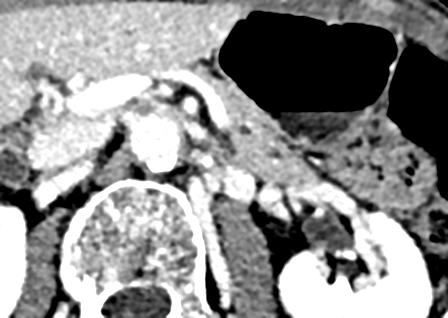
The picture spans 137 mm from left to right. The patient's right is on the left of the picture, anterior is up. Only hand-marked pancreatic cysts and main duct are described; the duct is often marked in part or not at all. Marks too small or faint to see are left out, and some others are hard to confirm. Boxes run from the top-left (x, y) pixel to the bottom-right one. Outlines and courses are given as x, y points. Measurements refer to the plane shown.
Portal venous phase CT of the upper abdomen, axial image, field limited to the pancreas and its surroundings, abdominal window (level 70, width 220 HU).
{"cysts": "A cystic lesion is seen in the pancreas; it measures about 4 mm here.", "main duct": "The main duct crosses this plane, about 2 mm wide.", "position": "Cyst at (243, 130). Main duct: (275, 153).", "impression": "Cystic lesion in the pancreas. Main pancreatic duct up to about 2 mm in this view."}